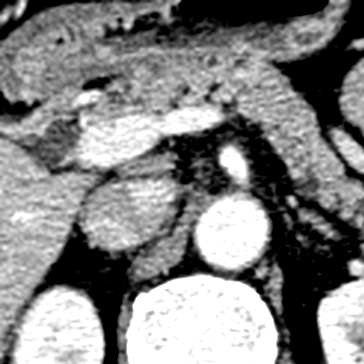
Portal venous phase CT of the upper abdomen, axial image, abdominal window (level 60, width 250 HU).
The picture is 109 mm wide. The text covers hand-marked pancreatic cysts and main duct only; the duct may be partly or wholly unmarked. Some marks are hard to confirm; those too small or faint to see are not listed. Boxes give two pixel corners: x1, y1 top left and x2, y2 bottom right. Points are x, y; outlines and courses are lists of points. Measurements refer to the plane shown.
FINDINGS: The main pancreatic duct is cut across, about 3 mm wide. Main duct at (140, 100).
Conclusion: Main pancreatic duct up to about 3 mm in this view.